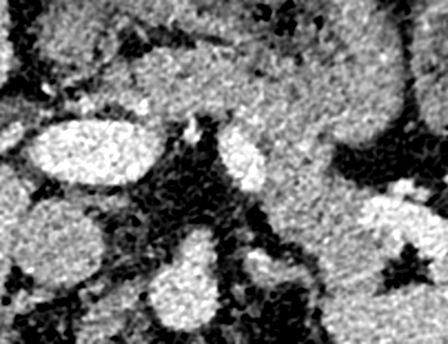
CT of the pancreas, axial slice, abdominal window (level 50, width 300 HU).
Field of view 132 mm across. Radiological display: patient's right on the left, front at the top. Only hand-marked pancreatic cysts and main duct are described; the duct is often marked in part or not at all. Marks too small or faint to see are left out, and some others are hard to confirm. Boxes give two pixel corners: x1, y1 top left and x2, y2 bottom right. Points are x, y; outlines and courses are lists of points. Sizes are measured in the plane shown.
{"cysts": "A cystic lesion is seen in the pancreas; it measures about 4 mm here.", "position": "Cyst: (181, 75).", "impression": "Pancreatic cystic lesion."}